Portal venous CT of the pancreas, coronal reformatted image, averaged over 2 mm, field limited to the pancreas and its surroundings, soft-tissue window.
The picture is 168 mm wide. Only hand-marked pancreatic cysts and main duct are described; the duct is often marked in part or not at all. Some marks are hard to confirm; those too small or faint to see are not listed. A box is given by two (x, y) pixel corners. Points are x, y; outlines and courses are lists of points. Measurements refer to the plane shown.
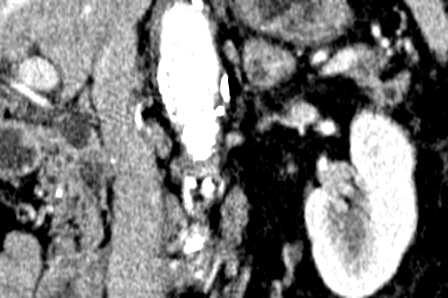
There are two pancreatic cystic lesions in view. They are listed from left to right on the picture. The first is about 1.4 x 1.0 cm. The second measures about 6 x 4 mm. The distance from the first to the main pancreatic duct is about 4 mm. The main pancreatic duct is cut across, about 3 mm in diameter. Outline of the first cyst: (83, 161) (101, 162) (105, 166) (104, 174) (107, 177) (104, 185) (95, 195) (82, 180) (81, 176) (83, 171). Second cyst at (384, 87)-(394, 99). Position of the main duct: (69, 158).